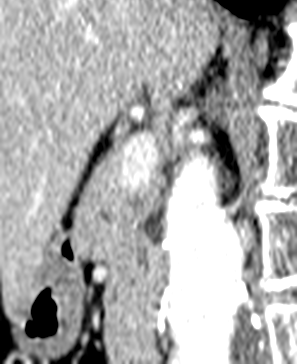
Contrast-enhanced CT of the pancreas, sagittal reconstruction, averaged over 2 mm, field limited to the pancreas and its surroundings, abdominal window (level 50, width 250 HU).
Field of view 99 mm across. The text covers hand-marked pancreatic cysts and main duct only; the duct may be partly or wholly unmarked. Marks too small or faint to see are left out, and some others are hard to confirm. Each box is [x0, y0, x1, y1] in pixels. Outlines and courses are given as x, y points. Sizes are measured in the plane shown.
Findings: A cystic lesion is seen in the pancreas; it measures about 11 x 8 mm here. Its attenuation is about 15 HU; the surrounding tissue measures about 100 HU. The distance from it to the main pancreatic duct is about 10 mm. The main duct crosses this plane, about 2 mm in caliber. The edge of the cyst runs through 156,212 159,212 161,216 163,228 160,240 154,243 146,232 138,226 141,225 149,215. Position of the main duct: (104, 216).
Summary: Cystic lesion in the pancreas. Main pancreatic duct up to about 2 mm in this view.